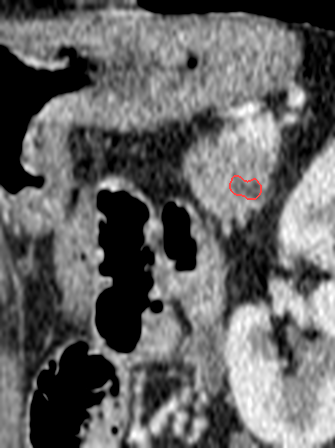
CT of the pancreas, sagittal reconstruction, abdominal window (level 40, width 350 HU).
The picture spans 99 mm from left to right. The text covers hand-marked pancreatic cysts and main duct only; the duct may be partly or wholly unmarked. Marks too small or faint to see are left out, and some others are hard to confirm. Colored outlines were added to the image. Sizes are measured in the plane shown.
{"outlines": "The red outline marks a pancreatic cyst.", "cysts": "Pancreatic cyst, about 9 by 6 mm in this plane.", "impression": "Cyst in the pancreas."}